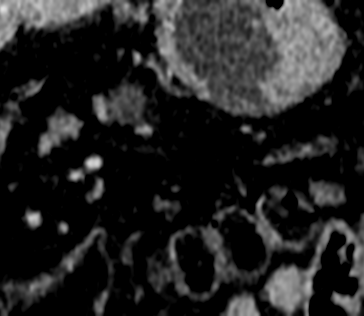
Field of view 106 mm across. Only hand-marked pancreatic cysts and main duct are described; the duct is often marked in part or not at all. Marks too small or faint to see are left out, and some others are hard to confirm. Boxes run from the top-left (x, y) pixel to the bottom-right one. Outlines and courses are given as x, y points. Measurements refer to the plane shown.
Portal venous CT of the pancreas, coronal reformat, window level 60, width 250 HU.
On this image: A cyst is seen in the pancreas; it measures about 12 x 10 mm here. Its attenuation is about 0 HU. Position of the cyst: (111, 82) to (146, 121).
Impression: Cyst in the pancreas.